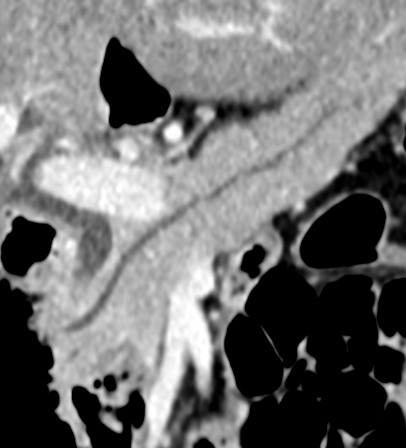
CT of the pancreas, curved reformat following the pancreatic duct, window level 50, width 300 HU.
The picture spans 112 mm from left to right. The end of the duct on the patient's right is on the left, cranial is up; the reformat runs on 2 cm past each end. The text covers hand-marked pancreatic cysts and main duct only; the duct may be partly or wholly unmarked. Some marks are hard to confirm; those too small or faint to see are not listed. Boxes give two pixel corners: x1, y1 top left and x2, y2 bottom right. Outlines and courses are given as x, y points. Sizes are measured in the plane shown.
FINDINGS: The longest visible stretch of the main duct spans about 55 mm, with two further segments on this reformat; it is about 3 mm wide. Course of the first duct segment: 71,328 95,310 117,273 136,248 169,220 195,200. Course of the second duct segment: 209,197 232,180. Course of the third duct segment: 247,172 275,161 299,145 314,127 335,106.
Impression: Main duct up to about 3 mm wide where seen.